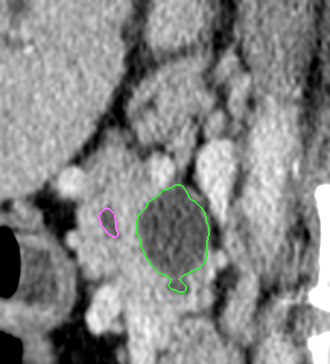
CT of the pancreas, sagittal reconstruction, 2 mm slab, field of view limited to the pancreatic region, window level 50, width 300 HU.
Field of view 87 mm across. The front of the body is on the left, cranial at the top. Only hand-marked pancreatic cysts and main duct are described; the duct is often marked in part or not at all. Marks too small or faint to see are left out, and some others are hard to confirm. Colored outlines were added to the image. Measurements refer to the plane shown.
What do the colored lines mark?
The structure outlined in green is a cystic lesion of the pancreas. The pink outline marks the main pancreatic duct. This plane shows a cyst in the pancreas, about 28 x 18 mm. It measures about 5 HU, against about 100 HU in the tissue around it. The main pancreatic duct is cut across, about 4 mm in caliber.